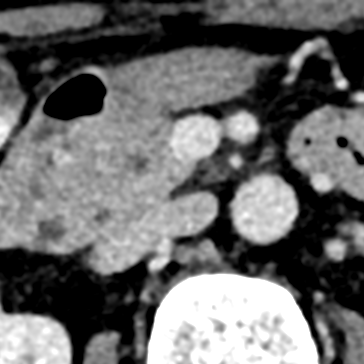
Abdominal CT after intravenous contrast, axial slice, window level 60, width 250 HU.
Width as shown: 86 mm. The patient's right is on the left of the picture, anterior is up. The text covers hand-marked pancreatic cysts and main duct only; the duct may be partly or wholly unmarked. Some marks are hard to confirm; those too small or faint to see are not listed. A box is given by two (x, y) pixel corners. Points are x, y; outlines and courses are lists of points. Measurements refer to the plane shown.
Findings: Pancreatic cyst, about 4 mm in this plane. Cyst: (137, 163).
Summary: Cyst in the pancreas.